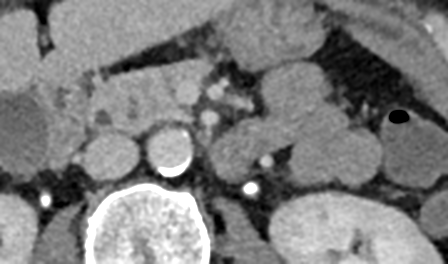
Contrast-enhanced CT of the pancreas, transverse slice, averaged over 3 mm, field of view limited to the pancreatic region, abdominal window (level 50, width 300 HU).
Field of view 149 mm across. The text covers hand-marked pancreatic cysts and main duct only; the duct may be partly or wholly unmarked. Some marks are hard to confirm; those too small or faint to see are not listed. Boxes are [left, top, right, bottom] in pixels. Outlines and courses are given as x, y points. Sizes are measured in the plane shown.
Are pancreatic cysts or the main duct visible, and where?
No pancreatic cyst is seen on this slice. The main duct crosses this plane, about 3 mm in caliber. Main duct at (132, 114).